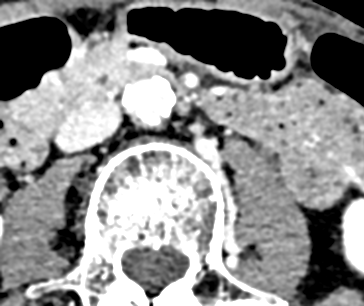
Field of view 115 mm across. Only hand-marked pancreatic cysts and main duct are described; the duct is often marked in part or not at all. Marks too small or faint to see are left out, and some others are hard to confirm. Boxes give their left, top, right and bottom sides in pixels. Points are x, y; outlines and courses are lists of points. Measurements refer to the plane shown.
Portal venous phase CT of the upper abdomen, axial slice, field of view limited to the pancreatic region, abdominal window (level 50, width 250 HU).
The main pancreatic duct is cut across, about 3 mm wide. Main duct at (101, 80).